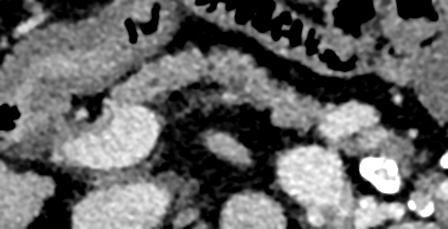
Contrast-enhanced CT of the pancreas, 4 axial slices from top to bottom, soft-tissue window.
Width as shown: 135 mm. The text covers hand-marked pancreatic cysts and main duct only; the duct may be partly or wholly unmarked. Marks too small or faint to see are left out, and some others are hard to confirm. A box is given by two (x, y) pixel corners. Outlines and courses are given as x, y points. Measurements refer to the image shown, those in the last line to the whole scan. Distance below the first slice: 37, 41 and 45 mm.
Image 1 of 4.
This slice shows a cystic lesion in the pancreas, about 3 mm. Cyst at (155, 81).
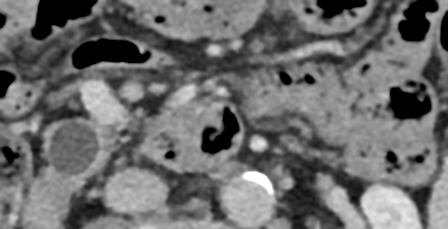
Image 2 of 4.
There is a pancreatic cystic lesion, measuring about 17 by 15 mm on this slice. Cyst: (48, 121)-(99, 176).
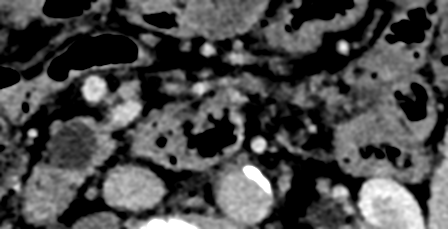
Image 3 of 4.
This slice shows a cystic lesion in the pancreas, about 16 x 14 mm. It measures about 10 HU. Cyst at (53, 121)-(97, 170).
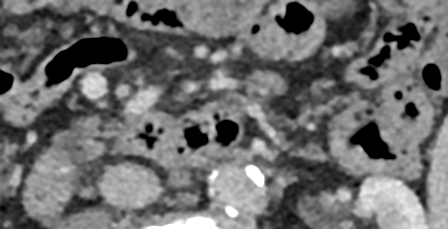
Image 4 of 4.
Pancreatic cystic lesion, about 12 by 8 mm in this plane. Cyst at (57, 127)-(86, 163).
Summary: Two cystic lesions of the pancreas, the largest 20 mm.